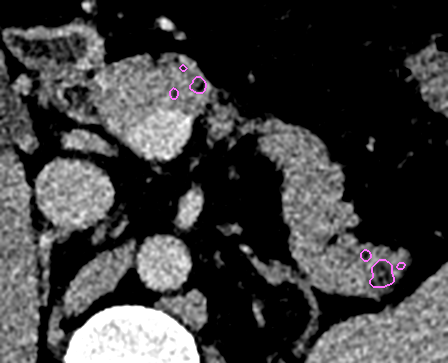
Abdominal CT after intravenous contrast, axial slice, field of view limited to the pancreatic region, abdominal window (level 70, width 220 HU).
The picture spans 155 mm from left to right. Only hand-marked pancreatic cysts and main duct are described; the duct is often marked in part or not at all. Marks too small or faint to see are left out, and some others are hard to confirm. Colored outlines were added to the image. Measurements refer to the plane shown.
The structures outlined in pink are cystic lesions of the pancreas. This slice shows four cysts in the pancreas. From left to right on the picture: The first is about 3 mm. The second is about 5 mm. The third measures about 3 mm. The fourth measures about 10 by 8 mm.